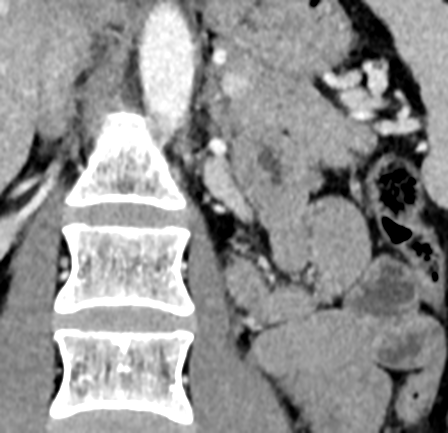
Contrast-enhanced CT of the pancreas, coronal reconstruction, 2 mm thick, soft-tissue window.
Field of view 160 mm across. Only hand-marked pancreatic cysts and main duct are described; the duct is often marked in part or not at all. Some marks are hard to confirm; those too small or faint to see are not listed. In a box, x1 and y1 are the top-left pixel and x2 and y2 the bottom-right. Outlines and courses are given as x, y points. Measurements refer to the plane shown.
There is a pancreatic cystic lesion, measuring about 15 by 8 mm on this plane. It measures about 10 HU, against about 75 HU in the tissue around it. The distance from it to the main pancreatic duct is about 14 mm. The main duct crosses this plane, about 2 mm in diameter. Position of the cyst: x1=258 y1=146 x2=281 y2=185. Position of the main duct: (279, 106).